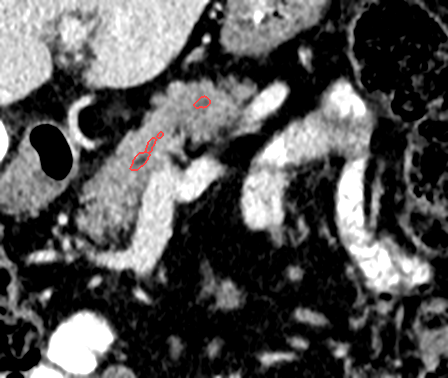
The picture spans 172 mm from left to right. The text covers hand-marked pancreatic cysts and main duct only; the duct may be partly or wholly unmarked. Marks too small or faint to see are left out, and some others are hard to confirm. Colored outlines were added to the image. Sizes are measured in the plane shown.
Contrast-enhanced CT of the pancreas, coronal reformat, averaged over 2 mm, field of view limited to the pancreatic region, window level 50, width 250 HU.
The red outline marks the main pancreatic duct. This plane does not pass through a cyst. The main duct is cut in three separate segments on this plane, about 3 mm in diameter.